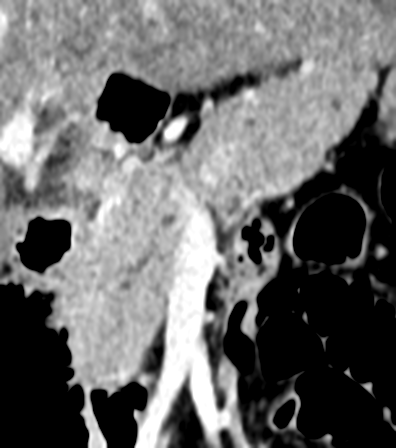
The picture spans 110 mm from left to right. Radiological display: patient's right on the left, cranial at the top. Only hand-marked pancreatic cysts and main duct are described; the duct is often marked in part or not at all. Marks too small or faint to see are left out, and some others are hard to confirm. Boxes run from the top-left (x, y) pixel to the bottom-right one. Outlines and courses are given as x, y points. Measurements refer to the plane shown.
Abdominal CT after intravenous contrast, coronal reformatted image, averaged over 2 mm, window level 60, width 250 HU.
Description: The main pancreatic duct is cut across, about 2 mm wide. Position of the main duct: (168, 220).
Conclusion: Main pancreatic duct up to about 2 mm in this view.